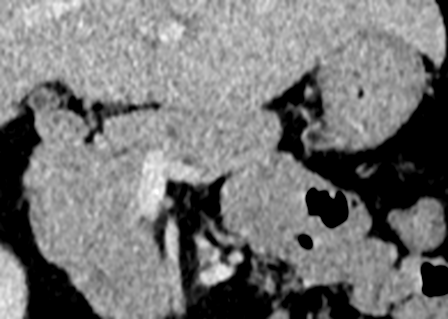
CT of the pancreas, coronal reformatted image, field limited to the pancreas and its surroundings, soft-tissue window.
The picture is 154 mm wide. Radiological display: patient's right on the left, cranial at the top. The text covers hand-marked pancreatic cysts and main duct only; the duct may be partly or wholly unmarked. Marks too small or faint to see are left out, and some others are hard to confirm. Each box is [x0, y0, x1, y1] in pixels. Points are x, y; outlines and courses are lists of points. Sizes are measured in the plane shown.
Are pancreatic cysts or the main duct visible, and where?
This plane shows a cyst in the pancreas, about 5 mm. Cyst at [167, 125, 175, 138].